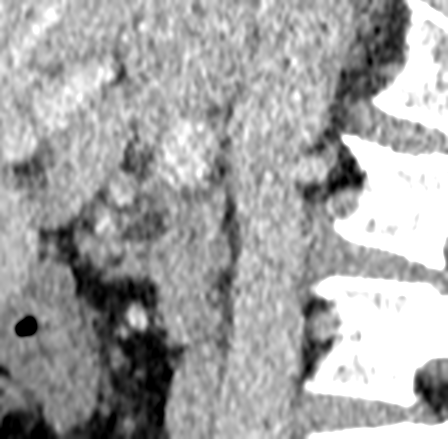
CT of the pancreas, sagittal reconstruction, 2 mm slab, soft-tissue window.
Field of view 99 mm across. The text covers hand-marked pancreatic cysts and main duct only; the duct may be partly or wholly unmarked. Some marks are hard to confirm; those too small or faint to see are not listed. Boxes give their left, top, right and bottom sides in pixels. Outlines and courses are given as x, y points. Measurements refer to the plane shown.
FINDINGS: A cyst is seen in the pancreas; it measures about 12 by 10 mm here. Its attenuation is about 15 HU. The edge of the cyst runs through (139, 192) (164, 209) (166, 214) (167, 228) (150, 246) (124, 233) (132, 218) (133, 201).
Impression: Cyst in the pancreas.